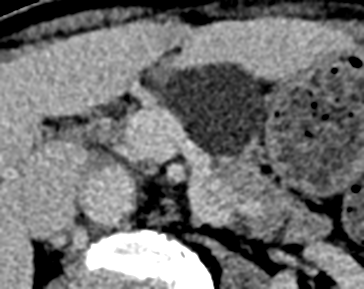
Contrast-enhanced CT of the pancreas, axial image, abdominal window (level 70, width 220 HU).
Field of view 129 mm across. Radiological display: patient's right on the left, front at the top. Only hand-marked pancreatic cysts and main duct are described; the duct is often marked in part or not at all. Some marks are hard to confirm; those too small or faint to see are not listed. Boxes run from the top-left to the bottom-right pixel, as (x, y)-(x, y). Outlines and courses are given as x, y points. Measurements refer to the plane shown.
Three cystic areas are seen in the pancreas on this slice. From left to right on the picture: The first is about 8 by 5 mm. The second is about 37 by 31 mm. The third measures about 9 x 7 mm. The first and second are parts of one lesion that join on other planes. The second measures about 10 HU. The third measures about 25 HU. The third lies about 12 mm from the main duct. The main duct crosses this plane, about 3 mm in caliber. First area: (105, 104)-(125, 118). Outline of the second area: (222, 62) (239, 65) (253, 76) (257, 82) (258, 88) (258, 98) (260, 102) (260, 123) (250, 140) (237, 154) (211, 154) (199, 147) (189, 137) (181, 122) (165, 104) (166, 85) (171, 74) (191, 68) (201, 68) (212, 63). The edge of the third area runs through (236, 213) (243, 213) (250, 222) (250, 229) (246, 234) (237, 234) (231, 229) (229, 225) (230, 216). Main duct at (288, 218).